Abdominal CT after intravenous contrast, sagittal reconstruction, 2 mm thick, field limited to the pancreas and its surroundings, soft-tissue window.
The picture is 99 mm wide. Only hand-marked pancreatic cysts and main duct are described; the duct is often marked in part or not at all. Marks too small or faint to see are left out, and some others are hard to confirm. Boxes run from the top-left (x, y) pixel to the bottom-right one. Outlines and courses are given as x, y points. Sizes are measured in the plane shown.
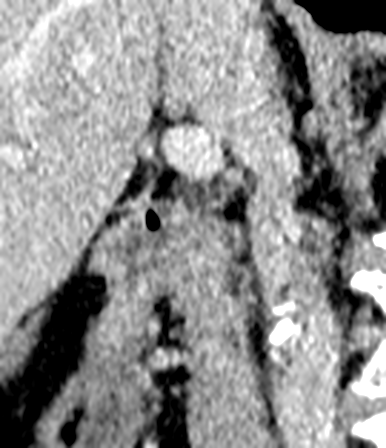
FINDINGS: This plane does not pass through a cyst. The main pancreatic duct is cut across, about 2 mm in diameter. Main duct: (235, 344).
IMPRESSION: Main duct up to about 2 mm wide where seen.